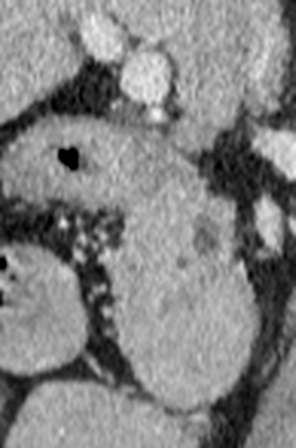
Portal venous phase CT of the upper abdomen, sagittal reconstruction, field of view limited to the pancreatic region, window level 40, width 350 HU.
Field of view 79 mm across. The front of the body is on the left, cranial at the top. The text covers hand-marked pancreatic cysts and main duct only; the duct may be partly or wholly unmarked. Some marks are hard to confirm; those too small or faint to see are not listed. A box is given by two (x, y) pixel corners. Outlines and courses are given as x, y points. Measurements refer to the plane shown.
Findings: This plane does not pass through a cyst. The main pancreatic duct is cut across, about 3 mm in diameter. Position of the main duct: (180, 261).
Conclusion: Main pancreatic duct up to about 3 mm in this view.